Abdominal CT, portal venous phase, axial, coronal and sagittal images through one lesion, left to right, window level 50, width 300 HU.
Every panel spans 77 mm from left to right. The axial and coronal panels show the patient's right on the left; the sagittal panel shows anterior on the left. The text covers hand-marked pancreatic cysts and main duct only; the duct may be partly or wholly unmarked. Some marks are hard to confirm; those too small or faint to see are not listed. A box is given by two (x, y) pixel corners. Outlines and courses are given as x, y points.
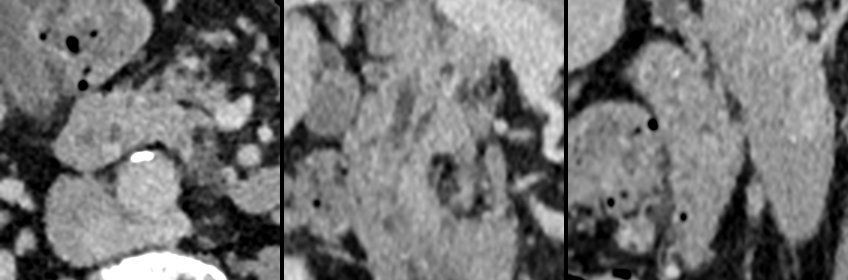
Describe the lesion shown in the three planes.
The three planes cross in a pancreatic cystic lesion. On these planes it measures about 4 mm transverse, 4 mm anteroposterior and 4 mm craniocaudal. The main duct can be seen on the coronal panel, about 3 mm wide. Cyst on the axial panel: (88, 136). Cyst on the coronal panel at (363, 135)-(378, 149). Cyst on the sagittal panel at (704, 127).